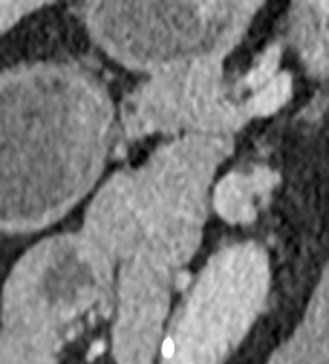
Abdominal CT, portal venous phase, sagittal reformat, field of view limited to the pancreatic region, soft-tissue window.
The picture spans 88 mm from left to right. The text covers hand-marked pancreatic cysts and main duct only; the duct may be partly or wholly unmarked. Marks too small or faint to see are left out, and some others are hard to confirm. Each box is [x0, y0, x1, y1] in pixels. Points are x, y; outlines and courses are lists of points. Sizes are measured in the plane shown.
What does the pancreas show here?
A cyst is seen in the pancreas; it measures about 4 mm here. Cyst: (130, 108).